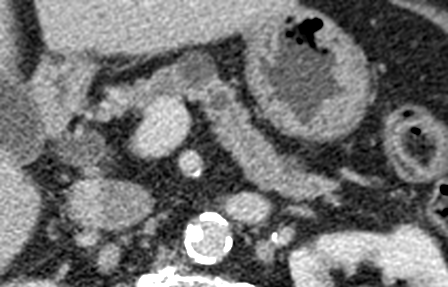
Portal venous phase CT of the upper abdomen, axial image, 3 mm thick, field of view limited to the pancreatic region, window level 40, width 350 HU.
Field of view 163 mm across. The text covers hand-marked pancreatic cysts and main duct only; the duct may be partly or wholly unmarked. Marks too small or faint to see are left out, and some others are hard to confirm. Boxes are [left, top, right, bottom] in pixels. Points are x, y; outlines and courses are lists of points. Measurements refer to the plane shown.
Findings: Three pancreatic cysts are seen on this slice. They are listed from left to right on the picture. The first measures about 12 by 10 mm. The second is about 7 mm. The third is about 8 x 7 mm. The second measures about 20 HU, against about 65 HU in the tissue around it. Outline of the first cyst: 189,60 205,62 208,65 210,74 209,77 199,85 188,85 184,81 179,71 180,66 184,62. Second cyst at [211, 91, 229, 109]. The edge of the third cyst runs through 288,157 292,157 300,163 300,171 290,175 285,175 281,172 281,165 283,160.
Conclusion: Three cystic lesions of the pancreas on this image.